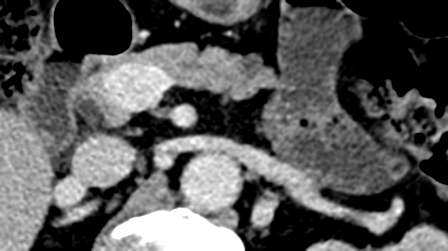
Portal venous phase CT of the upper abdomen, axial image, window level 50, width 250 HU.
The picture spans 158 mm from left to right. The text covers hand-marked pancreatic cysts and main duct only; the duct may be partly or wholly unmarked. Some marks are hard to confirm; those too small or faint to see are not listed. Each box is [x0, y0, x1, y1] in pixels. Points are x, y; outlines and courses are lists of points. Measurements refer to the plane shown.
On this image: This slice shows a cyst in the pancreas, about 6 by 4 mm. The main duct can be followed for about 7 mm on this slice, about 2 mm in caliber. Cyst: [242, 61, 254, 77]. The main duct runs through 188,65 197,65.
IMPRESSION: Pancreatic cyst. Main duct up to about 2 mm wide where seen.